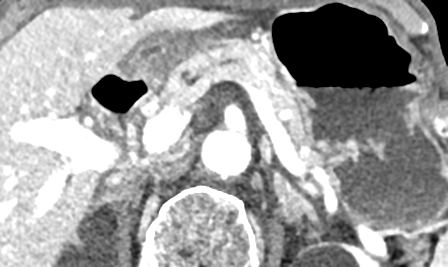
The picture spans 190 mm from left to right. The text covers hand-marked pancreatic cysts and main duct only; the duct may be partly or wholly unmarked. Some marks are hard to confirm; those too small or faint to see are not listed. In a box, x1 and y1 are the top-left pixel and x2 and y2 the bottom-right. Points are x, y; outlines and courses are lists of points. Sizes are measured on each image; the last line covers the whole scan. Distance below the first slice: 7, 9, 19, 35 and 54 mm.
Portal venous phase CT of the upper abdomen, 6 axial slices from top to bottom, soft-tissue window.
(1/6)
This slice shows a cystic lesion in the pancreas, about 4 mm. The main pancreatic duct meets this plane in two places, about 3 mm in diameter. Cyst at (184, 74). First duct segment at (192, 80). The second duct segment runs through 222,63 230,61.
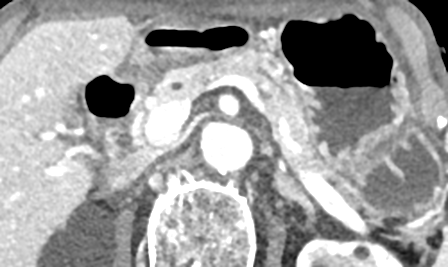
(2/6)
There are two pancreatic cystic lesions in view. They are listed from left to right on the picture. The first is about 7 x 6 mm. The second measures about 4 mm. The main pancreatic duct meets this plane in two places, 2 to 4 mm in caliber. First cyst: x1=116 y1=134 x2=130 y2=146. Position of the second cyst: (263, 95). Position of the first duct segment: (175, 85). The second duct segment runs through 259,69 273,81.
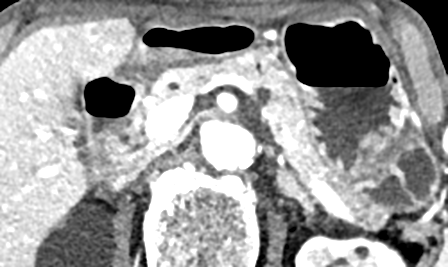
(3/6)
There are three pancreatic cystic lesions in view. They are listed from left to right on the picture. The first measures about 4 mm. The second measures about 3 mm. The third measures about 7 x 6 mm. The second comes within 1 mm of the main duct here. The main duct is cut in three separate segments on this slice, 2 to 4 mm in caliber. First cyst: (123, 139). Second cyst: (258, 66). Position of the third cyst: x1=256 y1=88 x2=271 y2=103. Position of the first duct segment: (173, 86). Position of the second duct segment: (260, 71). Third duct segment at (290, 98).
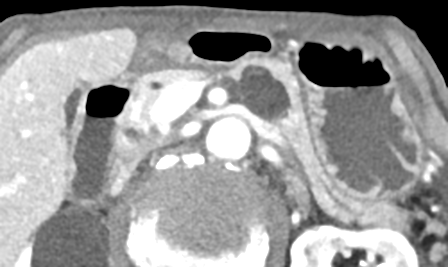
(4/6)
There is a pancreatic cystic lesion, measuring about 2.6 x 1.8 cm on this slice. The main duct is cut in two separate segments on this slice, about 3 mm in diameter. Cyst at x1=240 y1=66 x2=289 y2=121. Position of the first duct segment: (156, 85). Course of the second duct segment: 328,190 347,208.
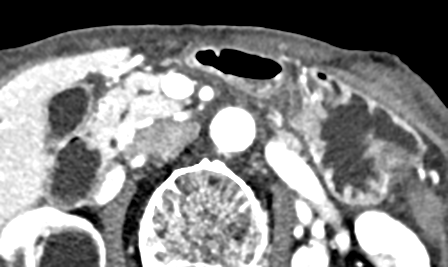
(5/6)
The main pancreatic duct is cut across, about 2 mm wide. Position of the main duct: (125, 112).
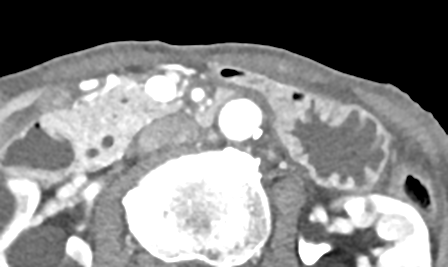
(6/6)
This slice shows a cystic lesion in the pancreas, about 3 mm. The main duct crosses this plane, about 5 mm in caliber. Cyst: (123, 99). Position of the main duct: (107, 141).
IMPRESSION: Five cystic lesions of the pancreas, the largest 28 mm. Main pancreatic duct up to about 5 mm.